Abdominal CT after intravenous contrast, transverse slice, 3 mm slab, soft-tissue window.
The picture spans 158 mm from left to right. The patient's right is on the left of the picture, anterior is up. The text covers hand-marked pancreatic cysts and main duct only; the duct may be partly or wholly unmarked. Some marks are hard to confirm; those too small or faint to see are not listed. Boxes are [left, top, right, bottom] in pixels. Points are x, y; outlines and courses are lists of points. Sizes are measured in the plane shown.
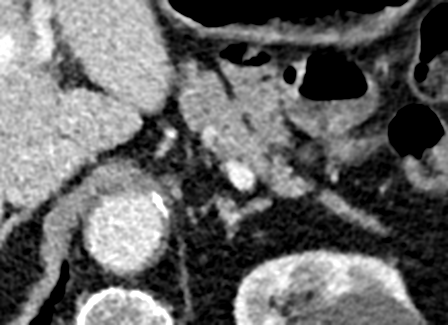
- Cysts: This slice does not pass through a cyst.
- Main duct: The main pancreatic duct is cut across, about 3 mm in caliber.
- Position: Main duct: (202, 99).
- Impression: Main pancreatic duct up to about 3 mm in this view.